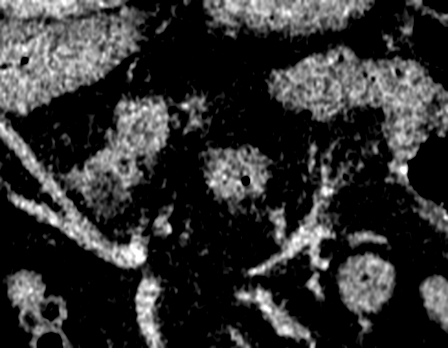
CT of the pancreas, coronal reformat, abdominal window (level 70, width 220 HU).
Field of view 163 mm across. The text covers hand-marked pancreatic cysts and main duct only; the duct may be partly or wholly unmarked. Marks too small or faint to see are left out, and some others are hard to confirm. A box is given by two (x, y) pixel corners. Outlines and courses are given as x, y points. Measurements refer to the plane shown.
FINDINGS: Two pancreatic cystic lesions are seen on this plane. They are listed from left to right on the picture. The first measures about 1.7 x 1.5 cm. The second measures about 4 mm. The attenuation of the first is about 5 HU. Outline of the first cyst: (100, 172) (108, 172) (112, 174) (127, 190) (124, 195) (126, 201) (121, 211) (118, 213) (104, 216) (100, 215) (90, 207) (92, 200) (88, 193) (87, 182) (95, 173). Second cyst: (124, 161).
Summary: Two cystic lesions of the pancreas on this image.